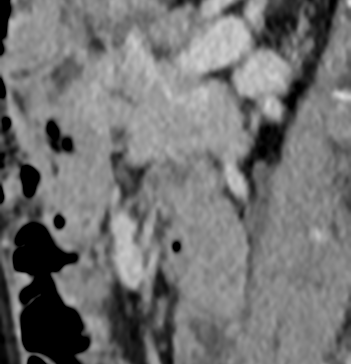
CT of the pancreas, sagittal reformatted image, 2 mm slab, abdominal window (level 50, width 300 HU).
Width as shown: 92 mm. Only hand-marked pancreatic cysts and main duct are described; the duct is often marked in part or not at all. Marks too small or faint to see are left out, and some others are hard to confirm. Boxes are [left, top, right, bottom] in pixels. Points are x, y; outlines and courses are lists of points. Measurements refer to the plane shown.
On this image: Pancreatic cystic lesion, about 8 x 5 mm in this plane. It lies about 4 mm from the main duct. The main pancreatic duct runs in this plane for about 7 mm, about 2 mm wide. Position of the cyst: [109, 119, 126, 146]. The main duct runs through 117,93 127,99.
IMPRESSION: 8 mm cystic lesion in the pancreas. Main pancreatic duct up to about 2 mm in this view.